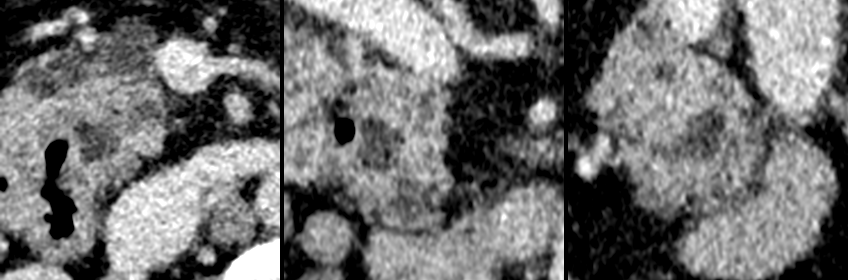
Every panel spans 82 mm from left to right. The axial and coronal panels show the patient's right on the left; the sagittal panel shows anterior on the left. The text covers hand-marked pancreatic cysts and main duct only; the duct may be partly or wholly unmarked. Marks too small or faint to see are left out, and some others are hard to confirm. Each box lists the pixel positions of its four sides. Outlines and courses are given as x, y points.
Abdominal CT, portal venous phase, three planes through a lesion (from the left: axial, coronal, sagittal), abdominal window (level 50, width 250 HU).
All three panels show a cyst in the pancreas. Here it spans about 14 mm from side to side, 21 mm from front to back and 17 mm from top to bottom. It extends beyond these planes, to about 41 mm at its longest. Three further cysts are also in view. The attenuation of the central lesion is about 5 HU. Outline of the cyst on the axial panel: (110, 117) (114, 118) (118, 124) (116, 133) (119, 139) (119, 146) (117, 150) (98, 160) (83, 160) (80, 155) (80, 146) (75, 127) (81, 122) (99, 124). Outline of the cyst on the coronal panel: (369, 116) (374, 116) (399, 130) (403, 136) (403, 143) (399, 152) (405, 161) (393, 166) (386, 172) (373, 172) (359, 169) (361, 162) (357, 156) (357, 150) (363, 142) (360, 128) (362, 122). Outline of the cyst on the sagittal panel: (711, 109) (715, 109) (725, 119) (723, 134) (720, 138) (719, 151) (712, 160) (695, 161) (685, 158) (670, 162) (653, 152) (653, 147) (657, 143) (667, 148) (676, 145) (689, 134) (686, 121).